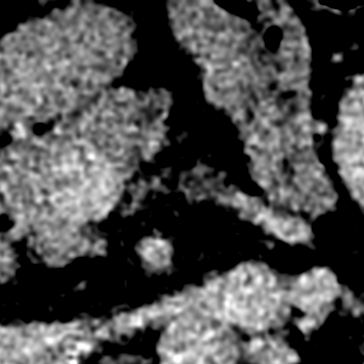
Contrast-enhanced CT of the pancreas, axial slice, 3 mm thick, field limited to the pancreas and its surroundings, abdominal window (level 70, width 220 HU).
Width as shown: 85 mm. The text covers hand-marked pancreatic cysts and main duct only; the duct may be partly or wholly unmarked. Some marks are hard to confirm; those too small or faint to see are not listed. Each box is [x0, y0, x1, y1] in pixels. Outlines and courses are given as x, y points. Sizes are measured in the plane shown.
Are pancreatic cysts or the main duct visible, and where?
There is a pancreatic cystic lesion, measuring about 6 by 4 mm on this slice. Cyst: [140, 100, 159, 121].